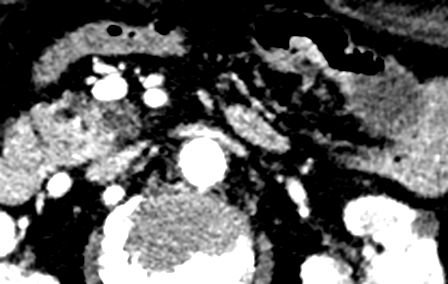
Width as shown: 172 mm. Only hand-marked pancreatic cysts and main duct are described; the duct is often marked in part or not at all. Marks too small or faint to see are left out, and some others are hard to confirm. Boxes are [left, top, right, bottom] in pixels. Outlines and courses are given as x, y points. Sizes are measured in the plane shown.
CT of the pancreas, axial slice, 3 mm thick, soft-tissue window.
On this image: There is a pancreatic cystic lesion, measuring about 9 by 6 mm on this slice. The edge of the cyst runs through 107,114 117,114 121,116 124,119 124,127 116,129 109,126 105,120.
IMPRESSION: Pancreatic cystic lesion.